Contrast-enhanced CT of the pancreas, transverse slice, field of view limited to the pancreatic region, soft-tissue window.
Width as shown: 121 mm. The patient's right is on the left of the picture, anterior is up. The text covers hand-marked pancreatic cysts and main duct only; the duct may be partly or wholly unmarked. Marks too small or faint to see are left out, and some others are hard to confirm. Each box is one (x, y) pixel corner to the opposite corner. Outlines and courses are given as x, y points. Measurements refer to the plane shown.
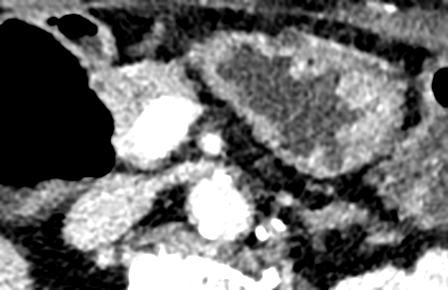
Findings: This slice does not pass through a cyst. The main pancreatic duct is cut across, about 2 mm wide. Main duct at (136, 95).
IMPRESSION: Main duct up to about 2 mm wide where seen.